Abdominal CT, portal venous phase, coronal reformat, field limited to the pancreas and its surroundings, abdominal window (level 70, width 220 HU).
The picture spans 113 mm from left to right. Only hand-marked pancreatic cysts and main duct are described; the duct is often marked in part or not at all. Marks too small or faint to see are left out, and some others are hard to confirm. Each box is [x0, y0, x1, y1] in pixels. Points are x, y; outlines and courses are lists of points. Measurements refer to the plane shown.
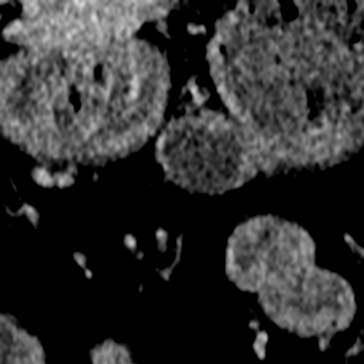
This plane shows a cystic lesion in the pancreas, about 2.6 x 2.3 cm. It measures about 5 HU. Cyst at [163, 124, 242, 195].